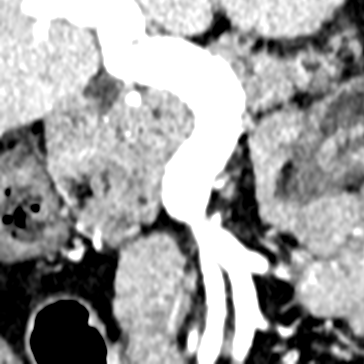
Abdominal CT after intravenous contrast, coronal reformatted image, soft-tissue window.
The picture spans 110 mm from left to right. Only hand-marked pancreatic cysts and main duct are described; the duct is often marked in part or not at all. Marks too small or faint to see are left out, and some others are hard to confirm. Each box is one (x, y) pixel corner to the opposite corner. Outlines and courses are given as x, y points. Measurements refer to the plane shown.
FINDINGS: A cystic lesion is seen in the pancreas; it measures about 3 mm here. The main pancreatic duct meets this plane in three places, 2 to 4 mm in diameter. Cyst at (169, 152). First duct segment: (142, 88). Second duct segment at (156, 113). Third duct segment: (249, 72).
Impression: 3 mm cystic lesion in the pancreas. Main pancreatic duct up to about 4 mm in this view.